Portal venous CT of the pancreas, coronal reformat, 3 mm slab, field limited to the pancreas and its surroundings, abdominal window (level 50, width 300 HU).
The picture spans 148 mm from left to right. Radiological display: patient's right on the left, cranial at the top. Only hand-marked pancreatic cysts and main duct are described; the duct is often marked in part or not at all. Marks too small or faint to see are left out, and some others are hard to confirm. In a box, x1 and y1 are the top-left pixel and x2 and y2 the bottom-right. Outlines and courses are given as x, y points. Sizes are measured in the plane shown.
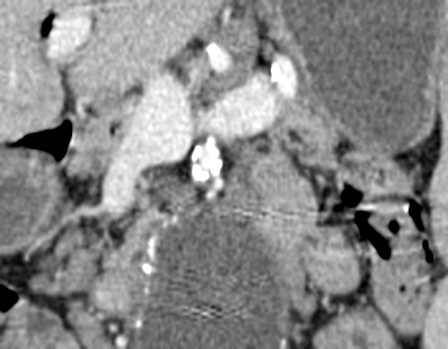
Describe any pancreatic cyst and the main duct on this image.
Pancreatic cystic lesion, about 8 by 4 mm in this plane. Cyst: x1=287 y1=128 x2=304 y2=145.